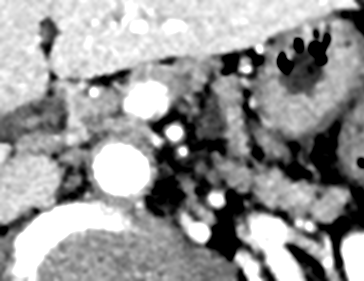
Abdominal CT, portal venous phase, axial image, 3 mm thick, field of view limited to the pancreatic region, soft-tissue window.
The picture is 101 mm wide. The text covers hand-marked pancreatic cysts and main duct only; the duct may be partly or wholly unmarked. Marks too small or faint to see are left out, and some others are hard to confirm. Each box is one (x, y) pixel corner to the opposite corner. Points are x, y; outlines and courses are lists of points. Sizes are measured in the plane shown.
Description: A cyst is seen in the pancreas; it measures about 11 by 6 mm here. Position of the cyst: (204, 99) to (226, 139).
Impression: Cyst in the pancreas.